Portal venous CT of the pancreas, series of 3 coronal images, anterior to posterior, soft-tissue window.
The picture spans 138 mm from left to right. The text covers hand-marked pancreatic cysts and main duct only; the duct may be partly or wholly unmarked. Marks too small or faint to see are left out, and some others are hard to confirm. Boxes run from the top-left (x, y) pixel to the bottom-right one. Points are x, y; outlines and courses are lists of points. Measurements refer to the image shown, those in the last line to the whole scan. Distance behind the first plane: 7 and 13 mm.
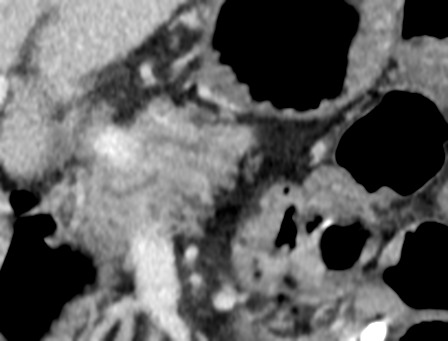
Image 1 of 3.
This plane shows a cyst in the pancreas, about 6 mm. Cyst at (189, 107) to (207, 126).
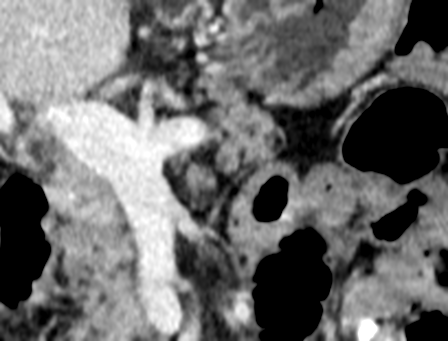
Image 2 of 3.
The main duct crosses this plane, about 2 mm in caliber. Position of the main duct: (250, 126).
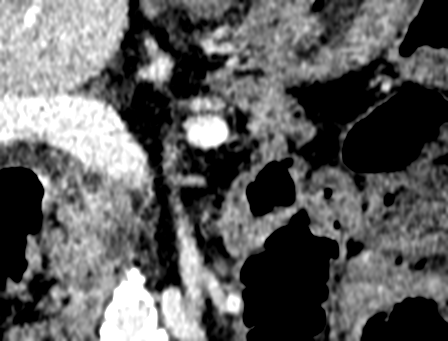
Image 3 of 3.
This plane shows two cysts in the pancreas. They are listed from left to right on the picture. The first is about 7 x 6 mm. The second is about 1.1 x 1.0 cm. The second measures about 35 HU. First cyst: (81, 173) to (101, 192). The edge of the second cyst runs through 115,224 128,225 136,237 133,245 123,255 118,256 111,255 104,239 105,233.
Conclusion: Three pancreatic cysts; the largest measures up to 12 mm.